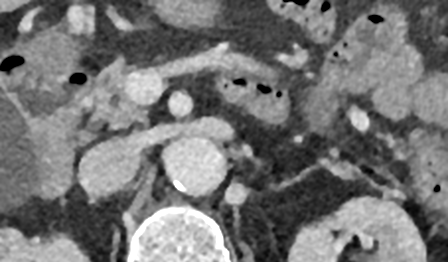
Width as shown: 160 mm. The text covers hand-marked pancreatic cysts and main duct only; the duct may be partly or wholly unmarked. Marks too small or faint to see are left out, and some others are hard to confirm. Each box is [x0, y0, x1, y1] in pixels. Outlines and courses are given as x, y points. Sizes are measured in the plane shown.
Abdominal CT after intravenous contrast, axial slice, field of view limited to the pancreatic region, window level 40, width 350 HU.
FINDINGS: This slice shows a cystic lesion in the pancreas, about 4 mm. It lies about 5 mm from the main duct. The main duct crosses this plane, about 3 mm in caliber. Cyst at (106, 79). Main duct: (114, 100).
Summary: Cystic lesion in the pancreas. Main duct up to about 3 mm wide where seen.